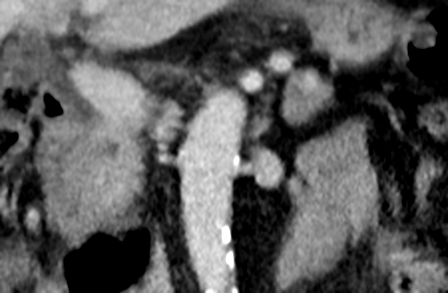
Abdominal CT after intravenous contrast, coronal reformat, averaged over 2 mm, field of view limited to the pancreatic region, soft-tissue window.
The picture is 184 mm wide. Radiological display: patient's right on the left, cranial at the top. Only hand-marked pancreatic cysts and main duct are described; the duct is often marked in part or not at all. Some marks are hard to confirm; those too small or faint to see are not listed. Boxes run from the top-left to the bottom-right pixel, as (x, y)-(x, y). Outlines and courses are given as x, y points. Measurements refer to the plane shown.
The main pancreatic duct is cut across, about 4 mm in caliber. Position of the main duct: (112, 149).